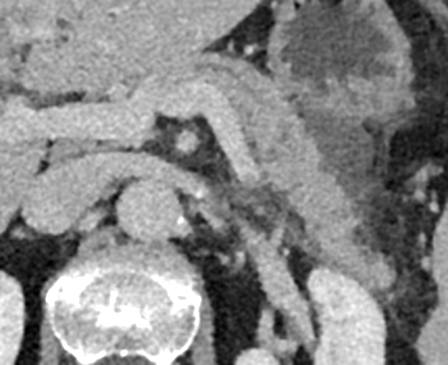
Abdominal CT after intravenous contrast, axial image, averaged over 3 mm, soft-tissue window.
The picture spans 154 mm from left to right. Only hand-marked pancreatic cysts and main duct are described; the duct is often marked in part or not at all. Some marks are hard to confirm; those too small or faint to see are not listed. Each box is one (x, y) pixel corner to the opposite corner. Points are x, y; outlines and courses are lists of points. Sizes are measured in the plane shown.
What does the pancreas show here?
No pancreatic cyst is seen on this slice. The main duct is cut in three separate segments on this slice, 2 to 4 mm in diameter. Course of the first duct segment: 197,67 220,68 234,75. Second duct segment: (244, 85). Third duct segment: (284, 136).